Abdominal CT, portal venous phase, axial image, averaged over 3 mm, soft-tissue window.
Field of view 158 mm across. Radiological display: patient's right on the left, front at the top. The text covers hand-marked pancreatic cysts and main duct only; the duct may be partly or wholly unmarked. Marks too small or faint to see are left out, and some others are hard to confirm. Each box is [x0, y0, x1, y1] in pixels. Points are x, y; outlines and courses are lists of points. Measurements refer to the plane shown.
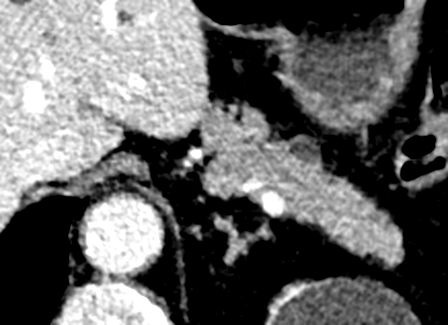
This slice shows a cystic lesion in the pancreas, about 11 x 8 mm. Its attenuation is about 0 HU. The distance from it to the main pancreatic duct is about 6 mm. An 11 mm stretch of the main pancreatic duct lies in the plane, about 2 mm wide. The edge of the cyst runs through 297,139 314,139 316,141 319,153 315,159 305,160 297,157 290,151 290,147. Course of the main duct: 284,173 302,185.